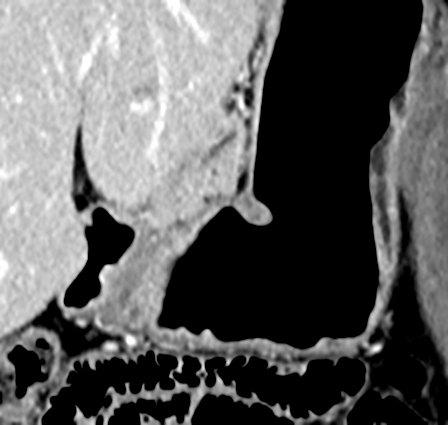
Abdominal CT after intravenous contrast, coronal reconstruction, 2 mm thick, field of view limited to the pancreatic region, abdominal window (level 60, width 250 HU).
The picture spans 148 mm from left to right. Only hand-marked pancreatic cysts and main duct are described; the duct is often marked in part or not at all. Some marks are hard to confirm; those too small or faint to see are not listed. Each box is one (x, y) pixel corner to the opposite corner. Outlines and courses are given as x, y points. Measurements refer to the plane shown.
Description: This plane does not pass through a cyst. The main duct can be followed for about 15 mm on this plane, about 4 mm in diameter. Course of the main duct: 205,161 229,134.
Impression: Main pancreatic duct up to about 4 mm in this view.